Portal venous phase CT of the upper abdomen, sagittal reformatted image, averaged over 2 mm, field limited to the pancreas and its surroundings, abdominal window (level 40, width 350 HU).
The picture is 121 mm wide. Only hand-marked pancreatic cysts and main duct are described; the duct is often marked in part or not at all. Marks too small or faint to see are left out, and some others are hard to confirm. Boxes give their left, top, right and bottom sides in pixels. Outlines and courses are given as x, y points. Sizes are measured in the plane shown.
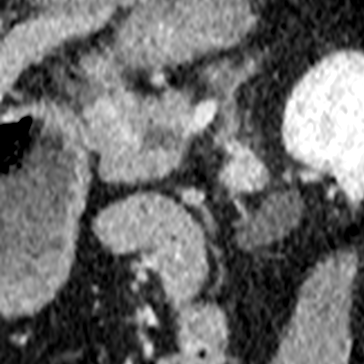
{"cysts": "Pancreatic cystic lesion, about 11 by 9 mm in this plane.", "measurements": "Its attenuation is about 20 HU; the surrounding tissue measures about 90 HU.", "position": "Cyst: left=142, top=124, right=167, bottom=150.", "impression": "Pancreatic cystic lesion, up to 11 mm."}